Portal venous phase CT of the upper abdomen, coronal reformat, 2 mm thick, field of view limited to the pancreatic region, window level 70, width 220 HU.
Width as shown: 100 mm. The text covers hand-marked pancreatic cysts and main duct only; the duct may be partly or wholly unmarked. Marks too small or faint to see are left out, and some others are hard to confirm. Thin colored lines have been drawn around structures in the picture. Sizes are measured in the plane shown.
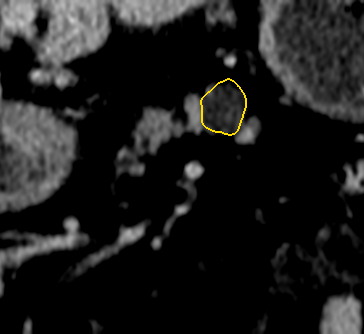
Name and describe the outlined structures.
The yellow outline marks a pancreatic cyst. A cyst is seen in the pancreas; it measures about 15 x 12 mm here. Its attenuation is about -5 HU.